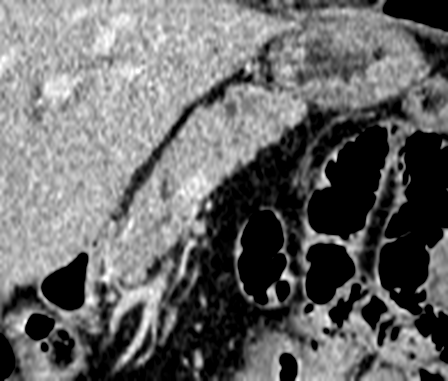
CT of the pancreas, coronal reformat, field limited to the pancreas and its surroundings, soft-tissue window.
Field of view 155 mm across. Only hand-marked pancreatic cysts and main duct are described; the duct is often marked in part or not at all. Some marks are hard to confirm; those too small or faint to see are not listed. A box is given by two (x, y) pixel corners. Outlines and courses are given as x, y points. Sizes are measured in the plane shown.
FINDINGS: A cystic lesion is seen in the pancreas; it measures about 7 x 4 mm here. The main duct crosses this plane, about 2 mm in diameter. Position of the cyst: (161, 179)-(170, 197). Position of the main duct: (158, 223).
Impression: Pancreatic cystic lesion, up to 7 mm. Main pancreatic duct up to about 2 mm in this view.